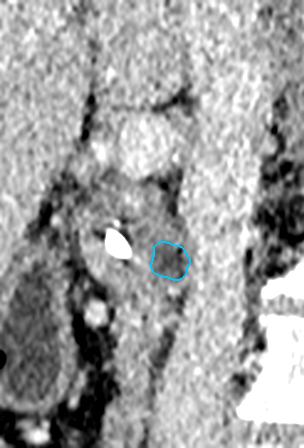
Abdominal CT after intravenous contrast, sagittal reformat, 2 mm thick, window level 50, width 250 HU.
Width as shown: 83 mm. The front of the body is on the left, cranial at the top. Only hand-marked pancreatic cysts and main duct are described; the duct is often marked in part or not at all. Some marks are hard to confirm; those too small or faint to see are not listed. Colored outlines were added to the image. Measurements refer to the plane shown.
The structure outlined in blue is a cystic lesion of the pancreas. Pancreatic cyst, about 11 x 10 mm in this plane. Its attenuation is about 10 HU; the surrounding tissue measures about 80 HU.